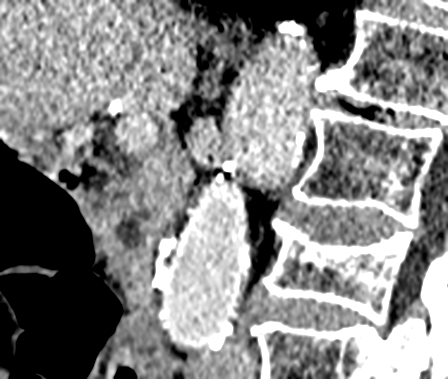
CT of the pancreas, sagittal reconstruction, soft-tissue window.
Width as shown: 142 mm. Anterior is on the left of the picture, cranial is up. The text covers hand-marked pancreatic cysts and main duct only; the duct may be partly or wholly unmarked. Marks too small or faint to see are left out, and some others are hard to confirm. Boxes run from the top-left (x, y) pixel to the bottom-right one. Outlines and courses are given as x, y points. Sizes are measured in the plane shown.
On this image: Pancreatic cystic lesion, about 12 x 8 mm in this plane. Its attenuation is about 15 HU. Cyst: (116, 215) to (144, 251).
Summary: Pancreatic cystic lesion, up to 12 mm.